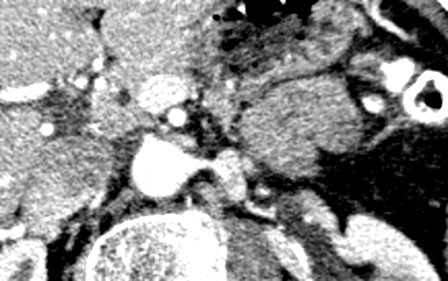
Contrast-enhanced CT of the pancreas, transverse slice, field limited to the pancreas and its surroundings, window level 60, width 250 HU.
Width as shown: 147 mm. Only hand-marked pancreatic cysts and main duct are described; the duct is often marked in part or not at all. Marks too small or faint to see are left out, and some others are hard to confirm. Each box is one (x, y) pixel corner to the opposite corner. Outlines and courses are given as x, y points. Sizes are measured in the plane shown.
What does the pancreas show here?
No pancreatic cyst is seen on this slice. The main duct crosses this plane, about 4 mm in caliber. Main duct at (123, 98).